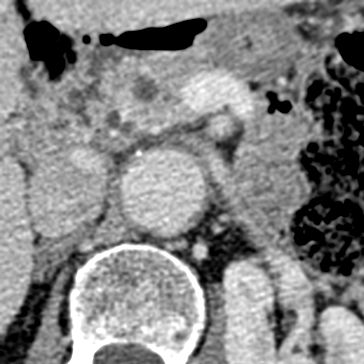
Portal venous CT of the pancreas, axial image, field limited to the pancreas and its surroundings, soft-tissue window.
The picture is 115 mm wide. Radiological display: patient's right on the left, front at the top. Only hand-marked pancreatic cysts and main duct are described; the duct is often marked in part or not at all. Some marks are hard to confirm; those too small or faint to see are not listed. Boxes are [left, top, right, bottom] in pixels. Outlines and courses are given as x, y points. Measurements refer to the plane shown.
{"cysts": "There is a pancreatic cyst, measuring about 9 x 8 mm on this slice.", "measurements": "It measures about 15 HU.", "position": "Cyst at [132, 76, 157, 101].", "impression": "Cyst in the pancreas."}